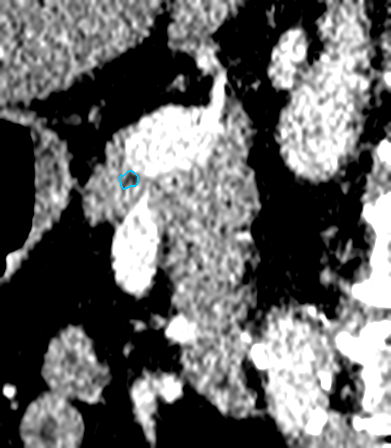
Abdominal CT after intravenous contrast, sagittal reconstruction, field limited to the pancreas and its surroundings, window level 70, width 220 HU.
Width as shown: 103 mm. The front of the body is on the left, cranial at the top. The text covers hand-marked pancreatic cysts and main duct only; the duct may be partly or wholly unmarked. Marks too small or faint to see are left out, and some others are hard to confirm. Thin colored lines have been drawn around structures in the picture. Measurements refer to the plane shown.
- Outlines: The structure outlined in blue is the main pancreatic duct.
- Cysts: No pancreatic cyst is seen on this plane.
- Main duct: The main pancreatic duct is cut across, about 3 mm in diameter.
- Impression: Main duct up to about 3 mm wide where seen.